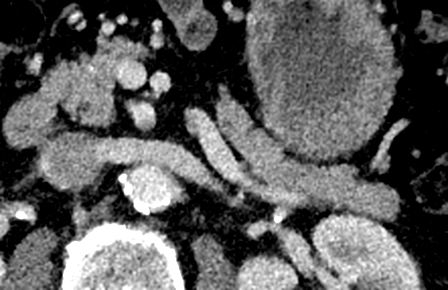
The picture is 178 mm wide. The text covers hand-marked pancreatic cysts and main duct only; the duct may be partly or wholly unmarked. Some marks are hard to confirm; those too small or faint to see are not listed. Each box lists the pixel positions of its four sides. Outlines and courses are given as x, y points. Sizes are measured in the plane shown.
CT of the pancreas, axial image, field limited to the pancreas and its surroundings, soft-tissue window.
{"main duct": "The main duct crosses this plane, about 2 mm in caliber.", "position": "Main duct at (97, 85).", "impression": "Main pancreatic duct up to about 2 mm in this view."}